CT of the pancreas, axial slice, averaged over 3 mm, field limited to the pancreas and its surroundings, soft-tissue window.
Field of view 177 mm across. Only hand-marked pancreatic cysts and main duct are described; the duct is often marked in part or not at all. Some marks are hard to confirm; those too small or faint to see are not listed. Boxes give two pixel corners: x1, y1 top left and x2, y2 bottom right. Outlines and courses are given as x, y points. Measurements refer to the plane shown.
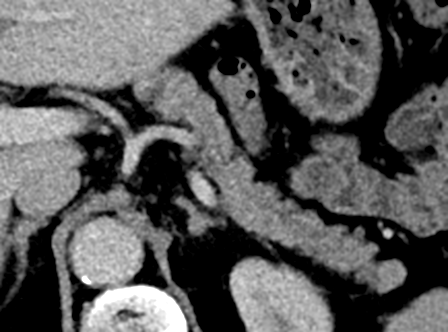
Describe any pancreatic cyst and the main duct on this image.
A cystic lesion is seen in the pancreas; it measures about 10 by 6 mm here. The main duct crosses this plane, about 2 mm in caliber. Cyst: x1=144 y1=86 x2=161 y2=108. Main duct: (278, 212).